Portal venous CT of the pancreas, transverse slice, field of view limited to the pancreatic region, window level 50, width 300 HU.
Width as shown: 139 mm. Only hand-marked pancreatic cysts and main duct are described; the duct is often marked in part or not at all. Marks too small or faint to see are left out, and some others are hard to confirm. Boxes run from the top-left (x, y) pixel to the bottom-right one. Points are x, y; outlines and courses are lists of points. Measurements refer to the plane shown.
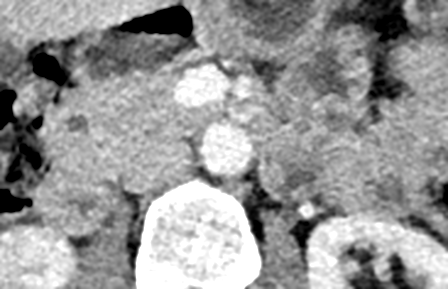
There is a pancreatic cyst, measuring about 8 by 6 mm on this slice. Cyst: (65, 115) to (87, 132).